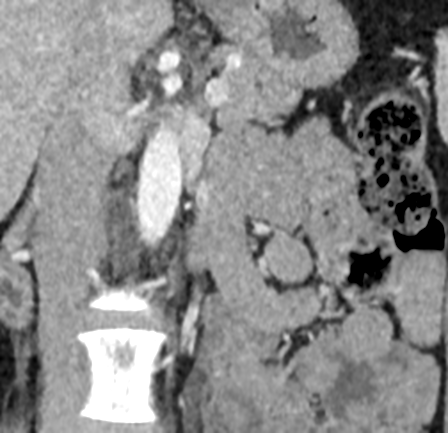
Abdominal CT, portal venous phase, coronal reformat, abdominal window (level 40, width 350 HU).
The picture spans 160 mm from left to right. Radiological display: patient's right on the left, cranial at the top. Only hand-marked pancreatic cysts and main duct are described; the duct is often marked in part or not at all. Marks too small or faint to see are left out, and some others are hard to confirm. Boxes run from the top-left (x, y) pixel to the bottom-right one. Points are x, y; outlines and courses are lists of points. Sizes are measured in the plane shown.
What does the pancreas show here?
The main pancreatic duct is cut across, about 3 mm in caliber. Main duct at (258, 85).